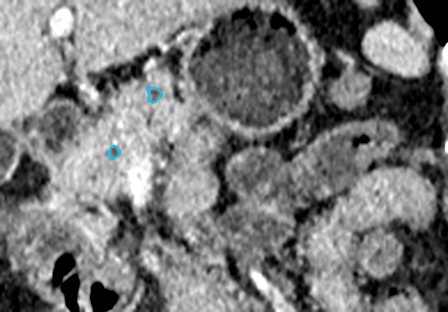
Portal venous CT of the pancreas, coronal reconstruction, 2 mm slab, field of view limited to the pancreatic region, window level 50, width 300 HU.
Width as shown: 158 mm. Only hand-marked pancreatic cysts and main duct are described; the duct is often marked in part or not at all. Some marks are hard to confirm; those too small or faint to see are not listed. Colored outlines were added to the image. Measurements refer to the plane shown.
- Outlines: The structure outlined in blue is the main pancreatic duct.
- Cysts: No pancreatic cyst is seen on this plane.
- Main duct: The main duct is cut in two separate segments on this plane, about 3 mm in diameter.
- Impression: Main pancreatic duct up to about 3 mm in this view.